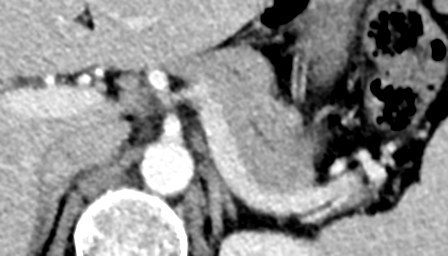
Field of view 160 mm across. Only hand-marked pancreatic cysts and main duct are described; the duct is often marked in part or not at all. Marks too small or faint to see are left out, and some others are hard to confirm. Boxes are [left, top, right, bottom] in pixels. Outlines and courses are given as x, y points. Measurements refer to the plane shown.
Abdominal CT, portal venous phase, axial slice, 3 mm thick, field of view limited to the pancreatic region, abdominal window (level 50, width 250 HU).
Findings: No pancreatic cyst is seen on this slice. The main duct is cut in two separate segments on this slice, about 3 mm in diameter. Position of the first duct segment: (234, 71). The second duct segment runs through 253,123 272,148.
Summary: Main duct up to about 3 mm wide where seen.